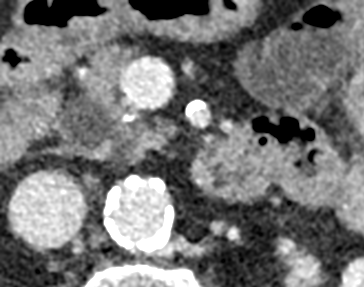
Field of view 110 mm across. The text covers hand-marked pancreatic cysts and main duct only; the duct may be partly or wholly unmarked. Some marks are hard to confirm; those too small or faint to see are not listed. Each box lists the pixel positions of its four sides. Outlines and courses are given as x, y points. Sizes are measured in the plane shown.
Portal venous CT of the pancreas, axial image, averaged over 3 mm, field limited to the pancreas and its surroundings, window level 40, width 350 HU.
Findings: A cyst is seen in the pancreas; it measures about 26 x 14 mm here. Its attenuation is about 10 HU. The edge of the cyst runs through (78, 97) (86, 97) (100, 103) (115, 120) (124, 137) (133, 133) (131, 125) (135, 122) (137, 123) (140, 133) (136, 138) (136, 145) (128, 155) (128, 164) (122, 171) (115, 170) (110, 166) (112, 144) (109, 140) (105, 140) (97, 148) (88, 150) (73, 143) (69, 139) (61, 121) (67, 106).
Impression: Pancreatic cyst.